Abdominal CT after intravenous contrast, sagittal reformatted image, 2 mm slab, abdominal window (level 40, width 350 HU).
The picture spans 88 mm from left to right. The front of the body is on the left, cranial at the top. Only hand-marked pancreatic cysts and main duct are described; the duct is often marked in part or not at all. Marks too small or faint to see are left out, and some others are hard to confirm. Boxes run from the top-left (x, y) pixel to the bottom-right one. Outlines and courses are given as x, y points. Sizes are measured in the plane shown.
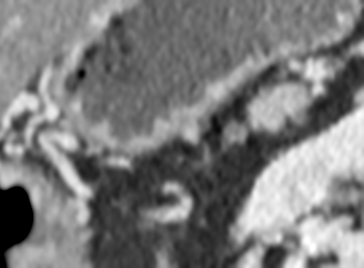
There is a pancreatic cystic lesion, measuring about 4 mm on this plane. Position of the cyst: (235, 124).